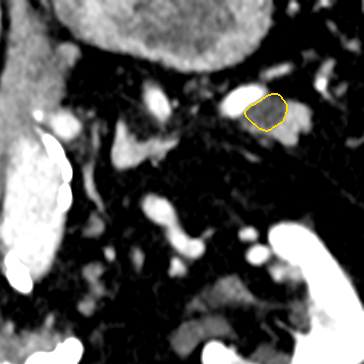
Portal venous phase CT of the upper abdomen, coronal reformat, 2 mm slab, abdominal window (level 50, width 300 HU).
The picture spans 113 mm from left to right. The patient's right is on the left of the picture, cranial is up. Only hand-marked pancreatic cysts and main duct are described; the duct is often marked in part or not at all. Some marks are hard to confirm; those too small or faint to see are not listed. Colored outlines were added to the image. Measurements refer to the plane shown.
The yellow outline marks a pancreatic cyst. There is a pancreatic cyst, measuring about 13 x 10 mm on this plane. It measures about 5 HU.